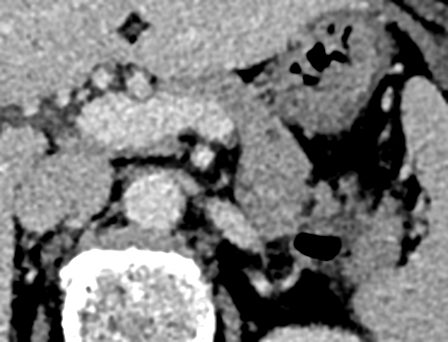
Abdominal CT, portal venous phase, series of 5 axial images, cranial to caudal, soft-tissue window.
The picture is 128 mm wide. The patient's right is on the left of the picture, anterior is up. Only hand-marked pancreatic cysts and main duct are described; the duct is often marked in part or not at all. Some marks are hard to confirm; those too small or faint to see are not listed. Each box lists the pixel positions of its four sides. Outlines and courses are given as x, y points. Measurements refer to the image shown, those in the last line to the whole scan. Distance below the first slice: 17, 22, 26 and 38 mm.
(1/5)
There is a pancreatic cystic lesion, measuring about 3 mm on this slice. Cyst at (271, 133).
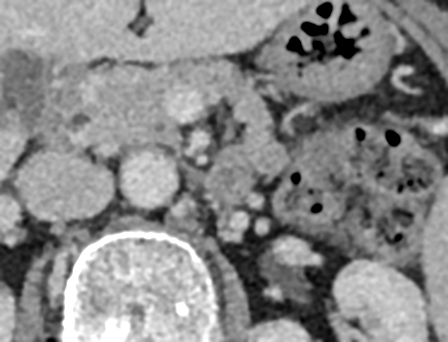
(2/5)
There is a pancreatic cystic lesion, measuring about 3 mm on this slice. Cyst: (159, 127).
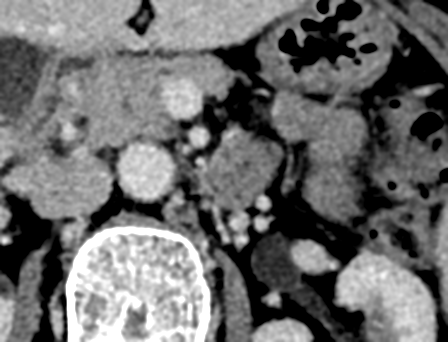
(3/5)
No pancreatic cyst is seen on this slice. The main duct is cut in two separate segments on this slice, about 3 mm in caliber. First duct segment at (126, 106). Second duct segment: (163, 71).
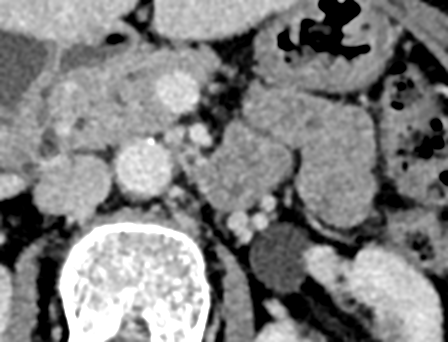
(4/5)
No pancreatic cyst is seen on this slice. The main duct is cut in two separate segments on this slice, about 3 mm in diameter. Position of the first duct segment: (117, 98). Position of the second duct segment: (132, 76).
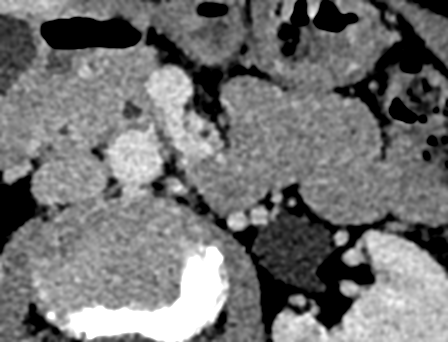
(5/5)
Pancreatic cystic lesion, about 6 by 5 mm in this plane. Cyst at left=123, top=102, right=141, bottom=117.
IMPRESSION: Three cystic lesions of the pancreas, the largest 10 mm. The main duct measures up to about 3 mm.